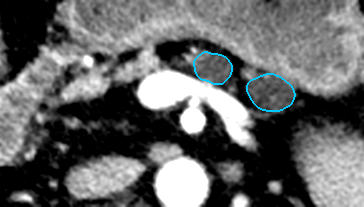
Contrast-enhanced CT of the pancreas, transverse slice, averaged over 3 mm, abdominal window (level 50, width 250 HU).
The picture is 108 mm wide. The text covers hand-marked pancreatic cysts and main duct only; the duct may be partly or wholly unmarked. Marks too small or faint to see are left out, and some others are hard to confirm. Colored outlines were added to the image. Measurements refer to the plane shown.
The blue outline marks a pancreatic cyst. A single pancreatic lesion appears as two separate cystic areas that join on other planes. They are listed from left to right on the picture. The first is about 11 x 8 mm. The second is about 1.4 x 1.0 cm. The attenuation of the first is about 15 HU. The attenuation of the second is about 5 HU.